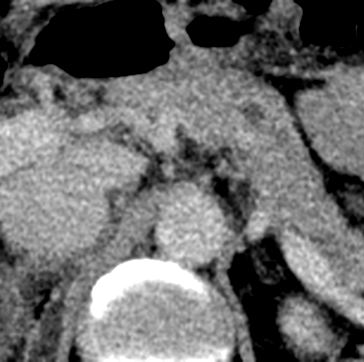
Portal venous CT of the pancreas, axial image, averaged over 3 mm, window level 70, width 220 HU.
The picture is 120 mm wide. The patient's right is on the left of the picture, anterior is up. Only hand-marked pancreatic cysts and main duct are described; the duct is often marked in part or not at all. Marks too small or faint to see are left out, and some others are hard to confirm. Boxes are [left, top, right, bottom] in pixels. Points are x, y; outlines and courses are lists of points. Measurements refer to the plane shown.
FINDINGS: There is a pancreatic cystic lesion, measuring about 9 x 7 mm on this slice. It measures about 35 HU. The edge of the cyst runs through 245,101 255,102 262,107 263,118 256,125 251,125 239,110 240,106.
IMPRESSION: Pancreatic cystic lesion.